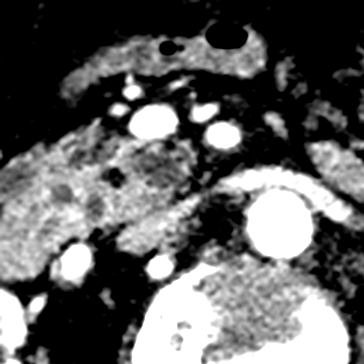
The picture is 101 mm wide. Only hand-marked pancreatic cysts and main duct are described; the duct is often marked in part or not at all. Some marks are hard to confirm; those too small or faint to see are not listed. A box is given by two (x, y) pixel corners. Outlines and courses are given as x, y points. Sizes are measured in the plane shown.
Abdominal CT, portal venous phase, transverse slice, 3 mm thick, field limited to the pancreas and its surroundings, abdominal window (level 60, width 250 HU).
A cystic lesion is seen in the pancreas; it measures about 14 x 9 mm here. Its attenuation is about 15 HU; the surrounding tissue measures about 85 HU. Position of the cyst: (134, 149)-(179, 185).